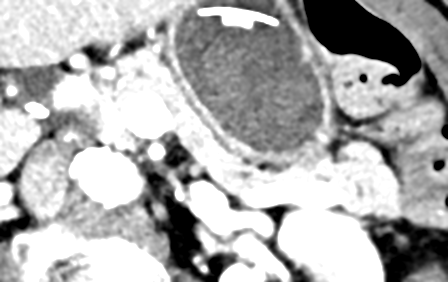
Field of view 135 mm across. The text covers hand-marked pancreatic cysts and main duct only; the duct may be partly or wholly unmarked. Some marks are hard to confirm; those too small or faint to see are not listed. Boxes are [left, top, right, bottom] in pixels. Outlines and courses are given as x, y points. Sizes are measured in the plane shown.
Abdominal CT, portal venous phase, axial slice, 3 mm thick, field of view limited to the pancreatic region, abdominal window (level 50, width 250 HU).
Description: This slice does not pass through a cyst. The main duct is cut in two separate segments on this slice, about 2 mm in caliber. First duct segment: (138, 74). Position of the second duct segment: (245, 174).
Summary: Main duct up to about 2 mm wide where seen.